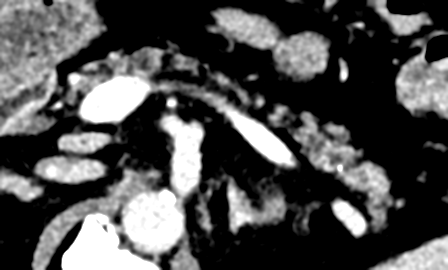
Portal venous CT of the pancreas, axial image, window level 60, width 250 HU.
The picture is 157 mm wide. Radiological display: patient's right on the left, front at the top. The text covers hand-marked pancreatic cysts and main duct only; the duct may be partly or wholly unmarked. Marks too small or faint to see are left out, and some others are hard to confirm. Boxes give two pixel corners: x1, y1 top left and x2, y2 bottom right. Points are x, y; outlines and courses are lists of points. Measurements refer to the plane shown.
On this image: This slice shows two cystic lesions in the pancreas. From left to right on the picture: The first is about 6 by 5 mm. The second measures about 6 by 5 mm. Position of the first cyst: x1=137 y1=53 x2=150 y2=69. Second cyst at x1=308 y1=136 x2=322 y2=151.
Conclusion: Two cystic lesions of the pancreas on this image.